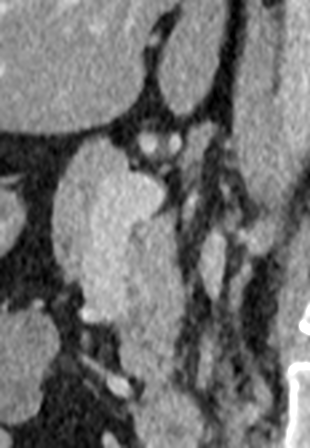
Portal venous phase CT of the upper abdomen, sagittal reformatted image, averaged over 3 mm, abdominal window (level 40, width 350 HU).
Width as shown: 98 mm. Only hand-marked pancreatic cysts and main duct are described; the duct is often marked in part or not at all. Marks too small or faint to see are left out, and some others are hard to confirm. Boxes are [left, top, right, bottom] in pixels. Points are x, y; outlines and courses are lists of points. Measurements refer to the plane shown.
No pancreatic cyst is seen on this plane. The main duct is cut in two separate segments on this plane, about 2 mm in diameter. Position of the first duct segment: (83, 187). Second duct segment: (147, 345).